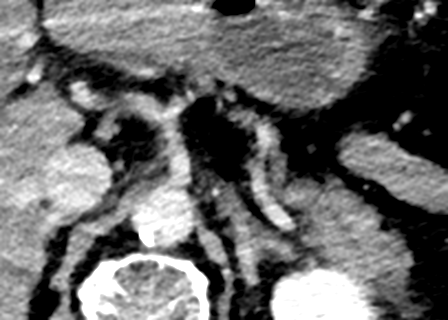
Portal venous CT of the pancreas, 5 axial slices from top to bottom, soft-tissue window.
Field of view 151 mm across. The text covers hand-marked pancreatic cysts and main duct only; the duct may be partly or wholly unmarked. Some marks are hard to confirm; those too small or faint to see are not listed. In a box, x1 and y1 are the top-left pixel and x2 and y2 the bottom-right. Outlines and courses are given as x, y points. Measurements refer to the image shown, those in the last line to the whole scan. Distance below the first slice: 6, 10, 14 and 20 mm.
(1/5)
No pancreatic cyst is seen on this slice. The main pancreatic duct meets this plane in three places, about 3 mm wide. First duct segment at (334, 215). Position of the second duct segment: (346, 228). Third duct segment: (354, 242).
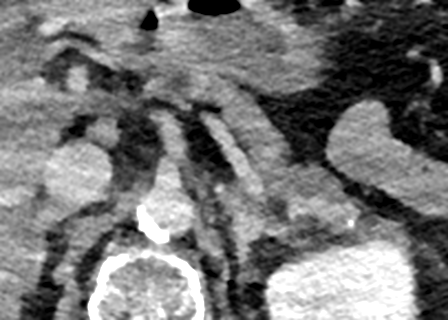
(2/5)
There is a pancreatic cyst, measuring about 8 x 6 mm on this slice. Cyst at x1=167 y1=71 x2=188 y2=91.
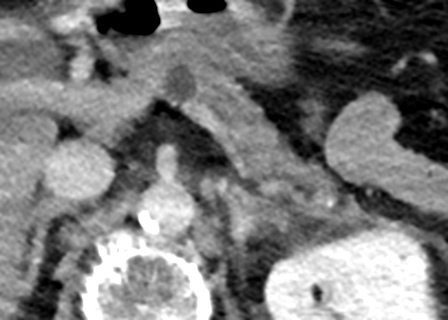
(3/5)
There is a pancreatic cyst, measuring about 14 x 11 mm on this slice. Its attenuation is about -15 HU. The main pancreatic duct meets this plane in two places, about 4 mm in caliber. Cyst: x1=164 y1=63 x2=196 y2=102. Course of the first duct segment: 204,79 230,98. Second duct segment: (246, 120).
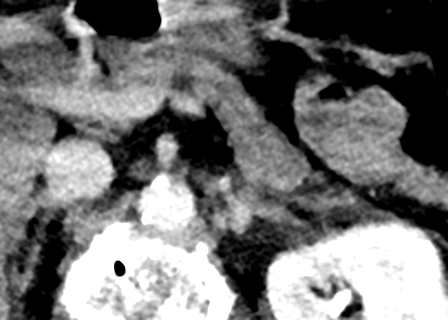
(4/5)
Pancreatic cyst, about 8 x 7 mm in this plane. The main pancreatic duct meets this plane in two places, about 4 mm in caliber. Cyst: x1=171 y1=73 x2=192 y2=92. Position of the first duct segment: (217, 85). Second duct segment: (254, 129).
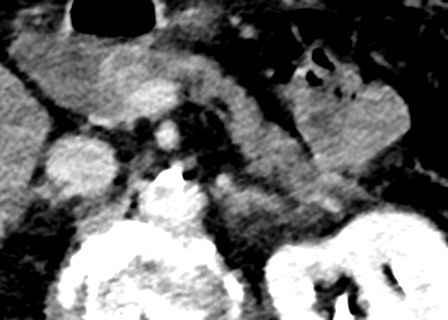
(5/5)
Pancreatic cyst, about 5 mm in this plane. Cyst: (153, 65).
IMPRESSION: Two cystic lesions of the pancreas, the largest 14 mm. Main pancreatic duct up to about 4 mm.